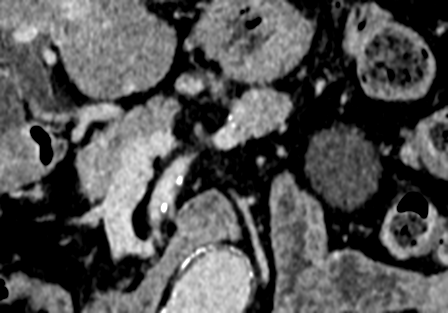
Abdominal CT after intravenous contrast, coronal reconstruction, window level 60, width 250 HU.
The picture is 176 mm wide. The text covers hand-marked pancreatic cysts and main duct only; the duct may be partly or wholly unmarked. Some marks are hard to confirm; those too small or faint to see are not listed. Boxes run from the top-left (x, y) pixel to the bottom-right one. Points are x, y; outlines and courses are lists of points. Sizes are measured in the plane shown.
- Cysts: This plane shows a cyst in the pancreas, about 7 x 4 mm.
- Main duct: The main pancreatic duct is cut across, about 2 mm in diameter.
- Position: Cyst at (109, 134) to (120, 149). Main duct: (265, 108).
- Impression: 7 mm cyst in the pancreas. Main pancreatic duct up to about 2 mm in this view.